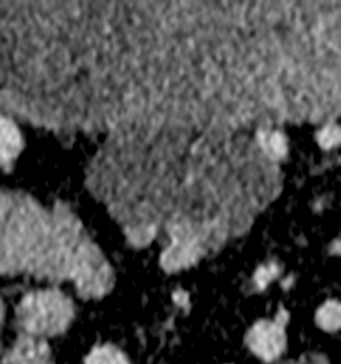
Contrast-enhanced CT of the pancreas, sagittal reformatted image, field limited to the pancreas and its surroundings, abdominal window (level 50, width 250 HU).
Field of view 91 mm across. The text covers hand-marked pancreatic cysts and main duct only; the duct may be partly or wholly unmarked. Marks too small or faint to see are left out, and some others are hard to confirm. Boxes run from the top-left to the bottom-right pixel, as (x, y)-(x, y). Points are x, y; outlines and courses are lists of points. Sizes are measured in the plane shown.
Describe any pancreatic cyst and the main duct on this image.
A cystic lesion is seen in the pancreas; it measures about 53 by 33 mm here. It measures about 5 HU. The edge of the cyst runs through (153, 121) (206, 131) (244, 128) (246, 139) (282, 174) (278, 196) (245, 214) (250, 225) (242, 234) (229, 230) (226, 217) (215, 218) (212, 224) (220, 230) (222, 241) (213, 253) (204, 245) (205, 231) (179, 221) (162, 227) (119, 223) (87, 185) (87, 173) (98, 149) (118, 129).